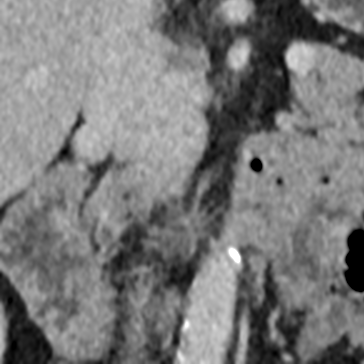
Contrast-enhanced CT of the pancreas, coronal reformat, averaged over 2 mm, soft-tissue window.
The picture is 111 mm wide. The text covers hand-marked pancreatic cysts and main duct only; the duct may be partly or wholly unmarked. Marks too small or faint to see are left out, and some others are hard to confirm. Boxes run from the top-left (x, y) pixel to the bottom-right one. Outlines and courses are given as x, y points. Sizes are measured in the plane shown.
{"cysts": "Pancreatic cystic lesion, about 19 x 16 mm in this plane.", "position": "Cyst: (150, 201) to (206, 255).", "impression": "Cystic lesion in the pancreas."}